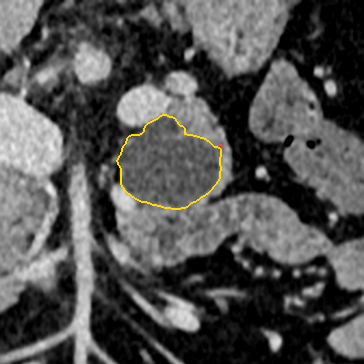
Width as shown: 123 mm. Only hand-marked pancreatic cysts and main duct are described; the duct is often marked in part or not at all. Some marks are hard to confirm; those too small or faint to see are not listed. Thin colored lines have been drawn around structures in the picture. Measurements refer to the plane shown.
CT of the pancreas, coronal reconstruction, field of view limited to the pancreatic region, soft-tissue window.
Description: The yellow outline marks a pancreatic cyst. Pancreatic cyst, about 35 x 31 mm in this plane. It measures about 5 HU.
Summary: Pancreatic cyst, up to 35 mm.